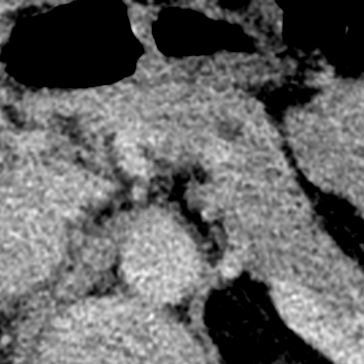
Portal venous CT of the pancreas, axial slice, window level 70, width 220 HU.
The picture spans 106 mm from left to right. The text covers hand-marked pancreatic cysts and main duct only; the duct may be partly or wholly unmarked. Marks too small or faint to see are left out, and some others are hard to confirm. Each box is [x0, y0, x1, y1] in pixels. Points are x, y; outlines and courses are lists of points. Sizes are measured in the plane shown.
FINDINGS: A cystic lesion is seen in the pancreas; it measures about 10 x 7 mm here. It measures about 35 HU. The main pancreatic duct is cut across, about 2 mm in caliber. Cyst: [214, 114, 243, 141]. Main duct at (312, 287).
IMPRESSION: Pancreatic cystic lesion. Main pancreatic duct up to about 2 mm in this view.